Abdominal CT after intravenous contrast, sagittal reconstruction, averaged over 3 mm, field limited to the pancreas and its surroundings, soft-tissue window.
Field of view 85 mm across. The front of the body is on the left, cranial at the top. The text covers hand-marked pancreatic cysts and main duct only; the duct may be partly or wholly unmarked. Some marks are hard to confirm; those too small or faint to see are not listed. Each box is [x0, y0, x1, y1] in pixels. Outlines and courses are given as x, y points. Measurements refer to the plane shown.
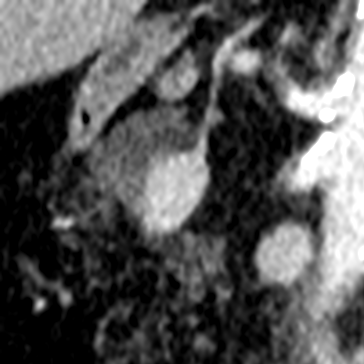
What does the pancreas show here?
Pancreatic cyst, about 22 x 12 mm in this plane. Its attenuation is about 5 HU. The edge of the cyst runs through 173,101 179,105 183,112 187,125 186,135 169,147 152,151 146,157 143,168 138,174 122,176 119,173 121,159 117,151 118,126 138,112 153,110.